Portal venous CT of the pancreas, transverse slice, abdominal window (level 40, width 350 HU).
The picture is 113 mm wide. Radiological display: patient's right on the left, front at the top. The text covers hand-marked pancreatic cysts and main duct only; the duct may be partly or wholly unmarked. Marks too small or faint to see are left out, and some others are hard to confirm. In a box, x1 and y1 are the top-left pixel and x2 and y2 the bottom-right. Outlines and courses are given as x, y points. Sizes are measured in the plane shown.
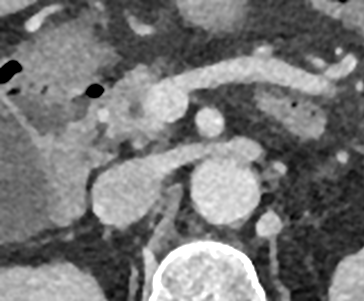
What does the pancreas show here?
The main pancreatic duct is cut across, about 3 mm in diameter. Position of the main duct: (134, 109).